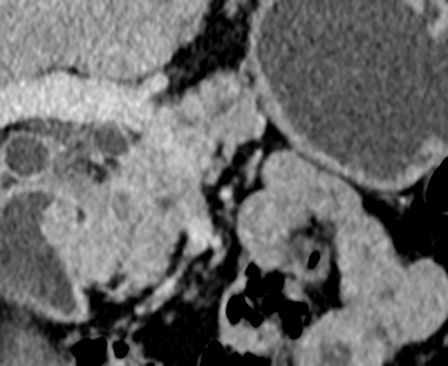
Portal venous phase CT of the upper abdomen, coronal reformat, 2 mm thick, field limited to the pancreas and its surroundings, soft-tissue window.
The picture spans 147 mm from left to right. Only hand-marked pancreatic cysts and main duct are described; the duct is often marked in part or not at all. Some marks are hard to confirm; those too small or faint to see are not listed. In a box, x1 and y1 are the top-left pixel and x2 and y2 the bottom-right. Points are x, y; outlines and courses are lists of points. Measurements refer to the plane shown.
No pancreatic cyst is seen on this plane. The main duct is cut in two separate segments on this plane, about 4 mm in caliber. First duct segment at (165, 203). Second duct segment: (222, 107).